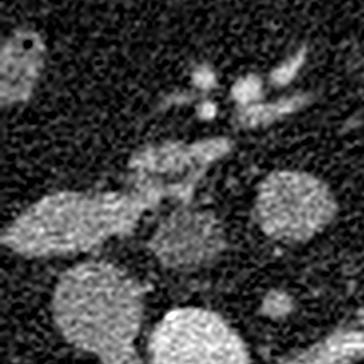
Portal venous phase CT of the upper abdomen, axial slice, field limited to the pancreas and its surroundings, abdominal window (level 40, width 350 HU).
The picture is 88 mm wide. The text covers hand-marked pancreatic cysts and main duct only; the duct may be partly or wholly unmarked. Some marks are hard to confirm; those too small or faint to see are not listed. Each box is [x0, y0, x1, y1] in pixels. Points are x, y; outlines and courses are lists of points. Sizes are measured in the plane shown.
A cystic lesion is seen in the pancreas; it measures about 20 by 16 mm here. Its attenuation is about 0 HU. Position of the cyst: [147, 206, 229, 271].